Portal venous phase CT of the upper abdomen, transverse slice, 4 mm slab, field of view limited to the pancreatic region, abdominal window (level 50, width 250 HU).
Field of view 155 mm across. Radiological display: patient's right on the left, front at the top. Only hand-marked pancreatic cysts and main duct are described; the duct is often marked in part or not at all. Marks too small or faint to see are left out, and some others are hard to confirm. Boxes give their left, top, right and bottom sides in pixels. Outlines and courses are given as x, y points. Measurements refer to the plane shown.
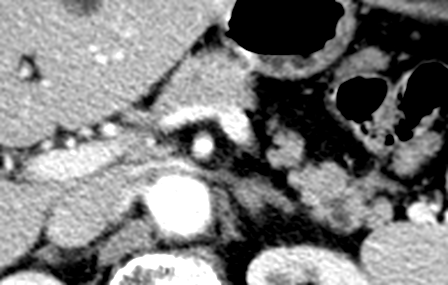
A cyst is seen in the pancreas; it measures about 11 x 7 mm here. Cyst: left=324, top=196, right=348, bottom=226.